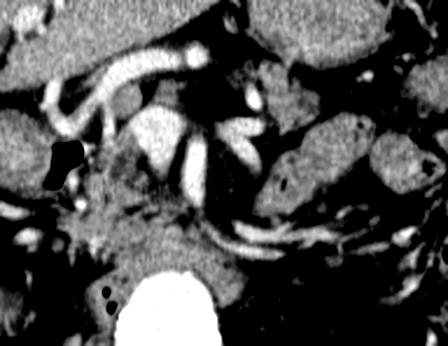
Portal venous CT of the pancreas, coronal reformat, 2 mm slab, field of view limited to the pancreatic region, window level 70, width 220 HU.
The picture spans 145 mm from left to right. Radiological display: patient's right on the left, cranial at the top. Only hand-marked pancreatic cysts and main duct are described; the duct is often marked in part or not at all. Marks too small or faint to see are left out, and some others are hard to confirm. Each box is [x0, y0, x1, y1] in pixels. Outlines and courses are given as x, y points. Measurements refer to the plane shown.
On this image: The main duct is cut in two separate segments on this plane, about 4 mm in caliber. First duct segment: (120, 165). Position of the second duct segment: (300, 101).
Conclusion: Main pancreatic duct up to about 4 mm in this view.